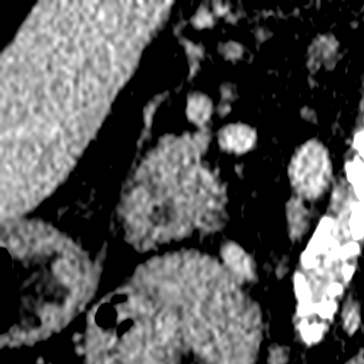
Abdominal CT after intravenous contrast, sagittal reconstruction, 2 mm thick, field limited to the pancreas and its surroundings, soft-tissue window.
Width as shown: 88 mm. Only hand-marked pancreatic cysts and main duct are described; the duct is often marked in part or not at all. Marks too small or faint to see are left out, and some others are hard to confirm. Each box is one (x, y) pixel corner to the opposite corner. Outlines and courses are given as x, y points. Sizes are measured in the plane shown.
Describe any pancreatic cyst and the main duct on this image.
A single pancreatic lesion appears as two separate cystic areas that join on other planes. They are listed from left to right, the upper first where one lies above another. The first is about 3 mm. The second is about 7 by 5 mm. First part at (152, 188). Second part: (150, 201) to (171, 224).